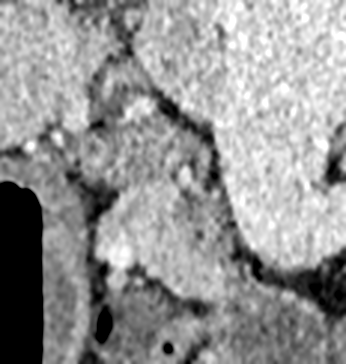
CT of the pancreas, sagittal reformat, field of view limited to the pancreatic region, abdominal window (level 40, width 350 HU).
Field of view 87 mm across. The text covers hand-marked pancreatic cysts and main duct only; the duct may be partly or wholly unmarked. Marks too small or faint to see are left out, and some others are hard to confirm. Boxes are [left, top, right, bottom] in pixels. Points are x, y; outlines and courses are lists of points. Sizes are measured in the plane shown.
Findings: Pancreatic cystic lesion, about 4 mm in this plane. The main duct crosses this plane, about 2 mm in caliber. Cyst at (199, 235). Position of the main duct: (159, 231).
Summary: Pancreatic cystic lesion. Main pancreatic duct up to about 2 mm in this view.